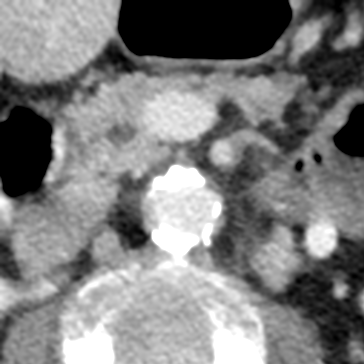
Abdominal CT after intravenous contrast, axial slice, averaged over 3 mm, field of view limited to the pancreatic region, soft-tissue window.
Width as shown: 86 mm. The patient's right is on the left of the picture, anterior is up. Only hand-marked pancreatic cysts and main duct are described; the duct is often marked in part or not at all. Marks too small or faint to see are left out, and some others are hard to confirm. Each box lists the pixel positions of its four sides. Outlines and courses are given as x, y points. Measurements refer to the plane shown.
- Cysts: This slice shows a cystic lesion in the pancreas, about 8 x 5 mm.
- Position: Position of the cyst: left=105, top=122, right=135, bottom=145.
- Impression: Pancreatic cystic lesion, up to 8 mm.